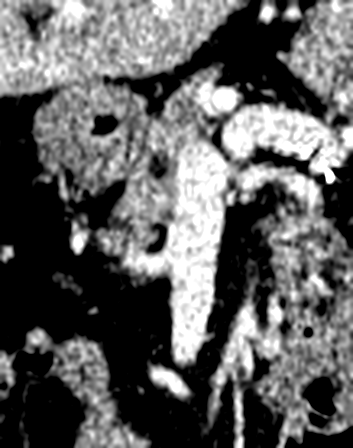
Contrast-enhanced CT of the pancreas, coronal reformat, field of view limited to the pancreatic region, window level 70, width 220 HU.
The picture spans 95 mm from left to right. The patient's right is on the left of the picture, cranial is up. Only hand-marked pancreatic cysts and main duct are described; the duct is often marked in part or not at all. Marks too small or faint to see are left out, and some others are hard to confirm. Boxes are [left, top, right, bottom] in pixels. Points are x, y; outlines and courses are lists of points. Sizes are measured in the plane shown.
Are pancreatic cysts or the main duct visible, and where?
Pancreatic cystic lesion, about 8 x 7 mm in this plane. Its attenuation is about -5 HU; the surrounding tissue measures about 100 HU. The distance from it to the main pancreatic duct is about 8 mm. The main pancreatic duct is cut across, about 2 mm in diameter. The edge of the cyst runs through 157,150 165,151 175,163 173,173 162,179 156,179 150,173 150,157. Main duct: (181, 116).